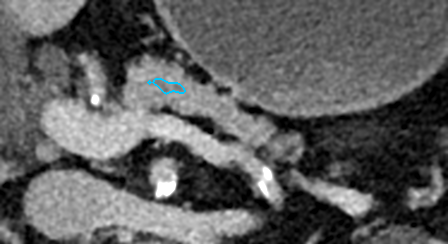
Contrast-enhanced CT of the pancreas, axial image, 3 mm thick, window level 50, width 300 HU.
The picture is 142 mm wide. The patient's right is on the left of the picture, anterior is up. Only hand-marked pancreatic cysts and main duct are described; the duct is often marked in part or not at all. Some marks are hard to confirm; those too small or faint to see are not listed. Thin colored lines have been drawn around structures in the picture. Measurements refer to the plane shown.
The structure outlined in blue is the main pancreatic duct. The main pancreatic duct runs in this plane for about 10 mm, about 3 mm in diameter.